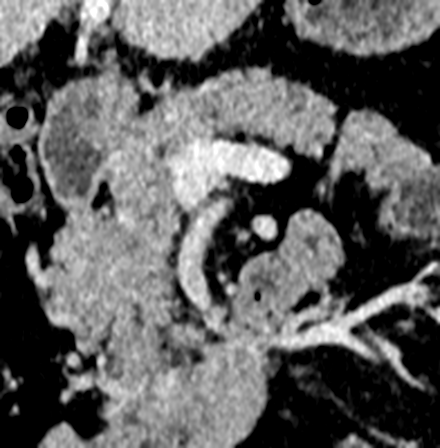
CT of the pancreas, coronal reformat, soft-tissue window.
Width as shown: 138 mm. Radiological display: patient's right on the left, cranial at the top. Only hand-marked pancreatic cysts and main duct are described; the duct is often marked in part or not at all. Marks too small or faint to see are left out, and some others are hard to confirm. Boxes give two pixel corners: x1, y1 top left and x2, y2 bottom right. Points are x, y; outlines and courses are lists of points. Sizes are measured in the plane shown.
FINDINGS: This plane shows a cyst in the pancreas, about 5 mm. The main duct is cut in three separate segments on this plane, 2 to 5 mm in caliber. Cyst: (132, 245). First duct segment at (161, 151). Second duct segment: (210, 112). Position of the third duct segment: (296, 109).
IMPRESSION: Pancreatic cyst. Main duct up to about 5 mm wide where seen.